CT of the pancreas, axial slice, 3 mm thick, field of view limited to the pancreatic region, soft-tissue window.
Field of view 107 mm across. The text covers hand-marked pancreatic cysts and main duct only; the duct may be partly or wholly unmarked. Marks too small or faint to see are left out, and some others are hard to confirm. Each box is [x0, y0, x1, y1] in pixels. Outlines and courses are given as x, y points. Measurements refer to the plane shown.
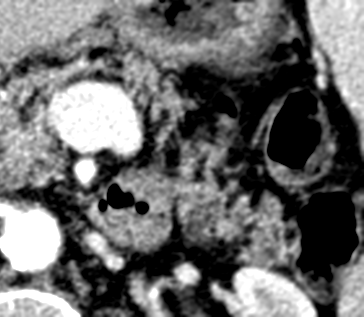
This slice shows a cyst in the pancreas, about 7 x 5 mm. Cyst at [187, 222, 204, 242].